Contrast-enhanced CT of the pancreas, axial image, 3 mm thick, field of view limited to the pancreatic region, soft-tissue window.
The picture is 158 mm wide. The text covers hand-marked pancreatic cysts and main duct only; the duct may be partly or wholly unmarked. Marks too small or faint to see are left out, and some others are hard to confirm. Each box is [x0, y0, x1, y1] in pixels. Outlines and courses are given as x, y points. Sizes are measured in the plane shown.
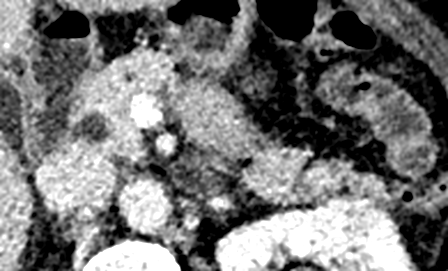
No pancreatic cyst is seen on this slice. The main duct crosses this plane, about 3 mm in caliber. Position of the main duct: (128, 76).